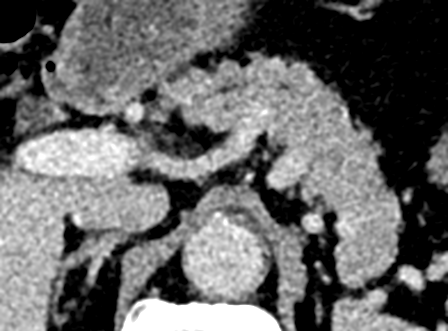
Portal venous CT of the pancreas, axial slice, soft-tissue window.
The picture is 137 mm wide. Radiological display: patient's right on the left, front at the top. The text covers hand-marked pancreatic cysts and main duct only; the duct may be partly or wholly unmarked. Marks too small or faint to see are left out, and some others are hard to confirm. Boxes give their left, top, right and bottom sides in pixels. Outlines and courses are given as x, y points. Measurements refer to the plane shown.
Description: No pancreatic cyst is seen on this slice. The main pancreatic duct meets this plane in two places, 2 to 5 mm in caliber. Position of the first duct segment: (229, 86). Second duct segment: (280, 86).
Summary: Main pancreatic duct up to about 5 mm in this view.